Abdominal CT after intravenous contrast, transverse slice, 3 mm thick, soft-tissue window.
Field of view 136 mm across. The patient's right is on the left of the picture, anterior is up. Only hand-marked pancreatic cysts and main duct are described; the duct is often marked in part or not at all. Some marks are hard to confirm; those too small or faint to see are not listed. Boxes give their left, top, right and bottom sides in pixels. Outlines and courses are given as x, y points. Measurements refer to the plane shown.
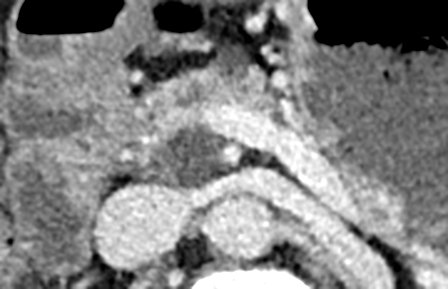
Description: Two pancreatic cystic lesions are seen on this slice. From left to right on the picture: The first is about 23 by 18 mm. The second is about 13 x 11 mm. The first measures about 5 HU, against about 115 HU in the tissue around it. The distance from the first to the main pancreatic duct is about 6 mm. The second measures about -5 HU. The main pancreatic duct meets this plane in two places, about 3 mm in caliber. Outline of the first cyst: (196, 125) (207, 127) (222, 139) (222, 145) (218, 153) (220, 166) (205, 183) (198, 186) (186, 186) (168, 169) (156, 168) (153, 163) (155, 160) (159, 160) (162, 157) (170, 141) (181, 130). The edge of the second cyst runs through (225, 41) (240, 45) (247, 55) (248, 68) (245, 76) (241, 79) (229, 79) (220, 75) (215, 69) (214, 60) (217, 51). First duct segment at (196, 95). Second duct segment at (244, 89).
Impression: Two pancreatic cysts in this view. Main duct up to about 3 mm wide where seen.